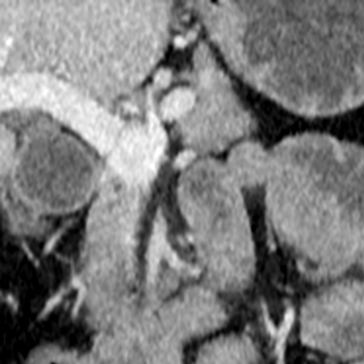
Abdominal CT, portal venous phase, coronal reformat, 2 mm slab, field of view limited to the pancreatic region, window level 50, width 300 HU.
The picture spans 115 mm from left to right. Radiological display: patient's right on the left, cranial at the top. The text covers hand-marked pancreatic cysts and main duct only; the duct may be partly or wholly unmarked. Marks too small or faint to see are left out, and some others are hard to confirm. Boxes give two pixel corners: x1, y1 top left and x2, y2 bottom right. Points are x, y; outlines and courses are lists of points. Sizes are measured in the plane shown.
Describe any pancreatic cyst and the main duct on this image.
There is a pancreatic cyst, measuring about 3 mm on this plane. The main duct crosses this plane, about 2 mm wide. Cyst: (118, 187). Main duct: (110, 203).